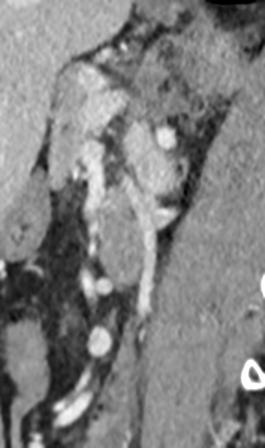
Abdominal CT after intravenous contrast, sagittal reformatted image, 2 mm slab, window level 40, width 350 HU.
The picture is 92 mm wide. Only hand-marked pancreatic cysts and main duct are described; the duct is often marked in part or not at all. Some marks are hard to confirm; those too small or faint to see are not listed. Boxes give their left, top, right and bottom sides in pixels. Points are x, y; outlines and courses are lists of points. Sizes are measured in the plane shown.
FINDINGS: No pancreatic cyst is seen on this plane. The main pancreatic duct is cut across, about 3 mm wide. Main duct at (65, 128).
Impression: Main duct up to about 3 mm wide where seen.